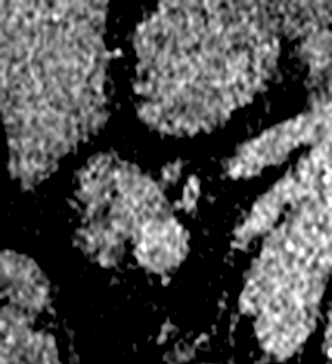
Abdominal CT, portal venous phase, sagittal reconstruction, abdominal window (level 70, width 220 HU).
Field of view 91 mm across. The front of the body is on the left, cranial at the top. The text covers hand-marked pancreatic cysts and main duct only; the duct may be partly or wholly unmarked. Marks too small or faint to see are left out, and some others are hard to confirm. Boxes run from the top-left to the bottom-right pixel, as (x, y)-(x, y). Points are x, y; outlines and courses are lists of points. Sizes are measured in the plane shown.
A cyst is seen in the pancreas; it measures about 5 mm here. Position of the cyst: (98, 203)-(110, 220).